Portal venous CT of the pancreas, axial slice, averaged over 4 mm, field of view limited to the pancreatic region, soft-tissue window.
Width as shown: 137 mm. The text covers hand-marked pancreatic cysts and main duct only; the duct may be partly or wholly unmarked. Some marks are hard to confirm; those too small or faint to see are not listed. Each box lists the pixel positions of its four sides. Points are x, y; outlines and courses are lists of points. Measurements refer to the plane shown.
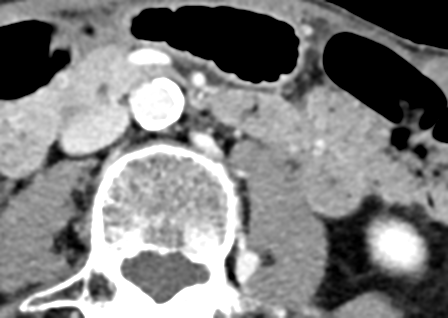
Findings: This slice does not pass through a cyst. The main pancreatic duct is cut across, about 3 mm in caliber. Position of the main duct: (102, 90).
Summary: Main pancreatic duct up to about 3 mm in this view.